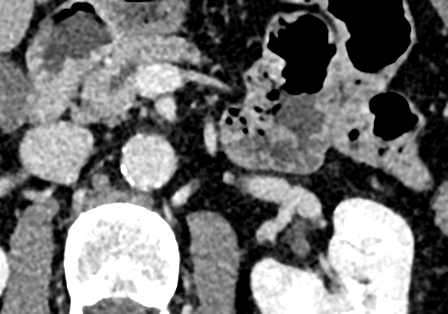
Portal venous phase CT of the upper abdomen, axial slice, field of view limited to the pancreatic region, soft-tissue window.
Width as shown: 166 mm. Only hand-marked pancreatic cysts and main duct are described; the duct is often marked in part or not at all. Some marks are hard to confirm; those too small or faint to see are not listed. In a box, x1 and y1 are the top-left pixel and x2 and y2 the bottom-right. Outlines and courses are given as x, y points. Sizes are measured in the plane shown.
On this image: This slice does not pass through a cyst. The main duct can be followed for about 13 mm on this slice, about 4 mm wide. Course of the main duct: 113,84 130,67.
IMPRESSION: Main duct up to about 4 mm wide where seen.